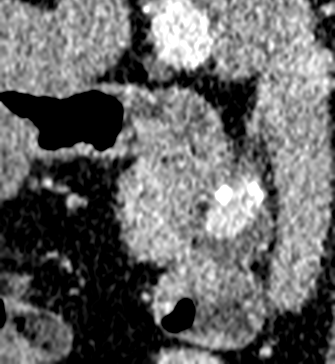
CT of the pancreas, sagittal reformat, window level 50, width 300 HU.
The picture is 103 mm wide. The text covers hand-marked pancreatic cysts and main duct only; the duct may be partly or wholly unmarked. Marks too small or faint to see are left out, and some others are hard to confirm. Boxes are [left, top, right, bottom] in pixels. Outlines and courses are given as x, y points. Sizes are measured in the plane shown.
There is a pancreatic cyst, measuring about 5 mm on this plane. Cyst: [138, 189, 152, 201].